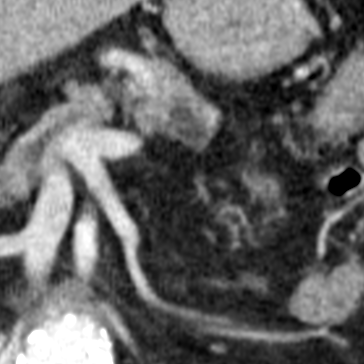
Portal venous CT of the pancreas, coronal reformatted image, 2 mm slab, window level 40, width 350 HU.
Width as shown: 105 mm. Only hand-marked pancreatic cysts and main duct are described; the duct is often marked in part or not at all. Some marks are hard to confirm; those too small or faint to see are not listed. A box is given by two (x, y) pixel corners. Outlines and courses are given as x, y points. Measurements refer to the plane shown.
This plane shows a cyst in the pancreas, about 13 by 8 mm. It measures about -5 HU. It lies less than 1 mm from the main pancreatic duct on this image. The main duct is cut in two separate segments on this plane, 3 to 5 mm in caliber. Cyst: (169, 105)-(205, 141). Course of the first duct segment: (31, 158) (57, 127). Second duct segment: (181, 100).